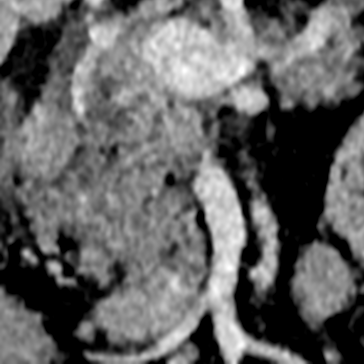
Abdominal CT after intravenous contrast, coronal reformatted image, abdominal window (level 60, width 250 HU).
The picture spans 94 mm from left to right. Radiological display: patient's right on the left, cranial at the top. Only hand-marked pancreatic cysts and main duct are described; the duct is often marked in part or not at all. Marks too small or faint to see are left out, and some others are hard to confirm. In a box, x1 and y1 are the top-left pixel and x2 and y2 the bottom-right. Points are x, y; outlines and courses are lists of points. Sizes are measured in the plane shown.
There are two pancreatic cystic lesions in view. They are listed from left to right on the picture. The first is about 5 mm. The second is about 4 mm. The second lies about 3 mm from the main duct. The main duct crosses this plane, about 3 mm in diameter. First cyst at (146, 202). Position of the second cyst: (170, 101). Main duct at (155, 133).